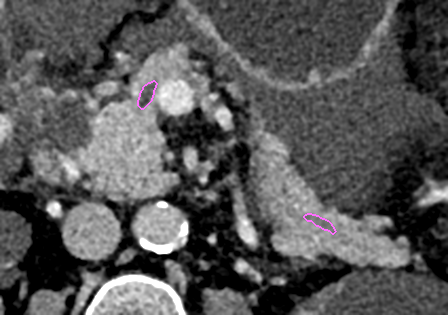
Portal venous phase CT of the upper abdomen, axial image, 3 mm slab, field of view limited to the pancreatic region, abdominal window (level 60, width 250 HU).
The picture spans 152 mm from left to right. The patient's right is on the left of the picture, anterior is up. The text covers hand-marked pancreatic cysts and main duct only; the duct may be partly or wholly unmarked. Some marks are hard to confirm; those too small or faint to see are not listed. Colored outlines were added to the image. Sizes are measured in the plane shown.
Description: The structure outlined in pink is the main pancreatic duct. This slice does not pass through a cyst. The main pancreatic duct meets this plane in two places, about 4 mm in caliber.
Summary: Main duct up to about 4 mm wide where seen.